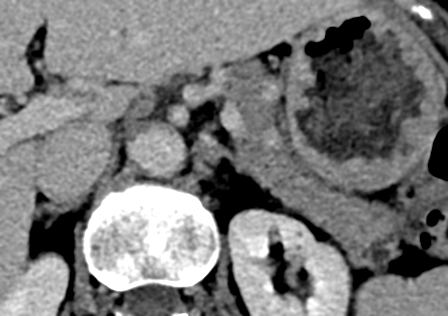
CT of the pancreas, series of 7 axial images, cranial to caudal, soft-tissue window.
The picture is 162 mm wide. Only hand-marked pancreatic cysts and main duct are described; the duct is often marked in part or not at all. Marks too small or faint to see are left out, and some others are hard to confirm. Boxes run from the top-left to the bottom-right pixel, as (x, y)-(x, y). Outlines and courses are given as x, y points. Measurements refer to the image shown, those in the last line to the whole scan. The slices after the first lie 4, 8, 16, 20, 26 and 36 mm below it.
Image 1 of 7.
There is a pancreatic cyst, measuring about 1.1 x 1.0 cm on this slice. Position of the cyst: (361, 240)-(389, 265).
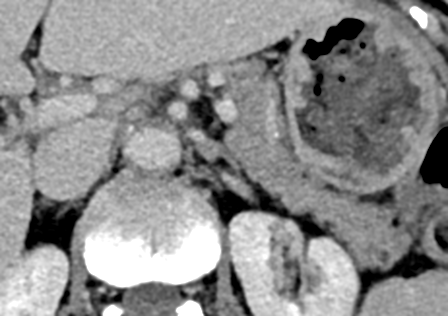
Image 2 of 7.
This slice shows a cyst in the pancreas, about 5 mm. Cyst at (383, 256).
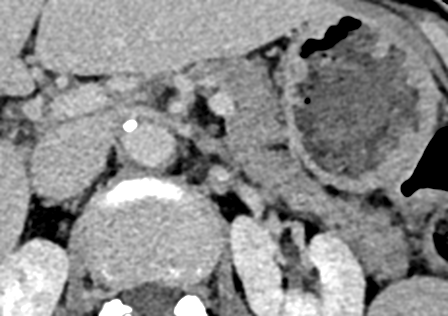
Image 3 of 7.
The main duct crosses this plane, about 1 mm in caliber. Main duct: (261, 148).
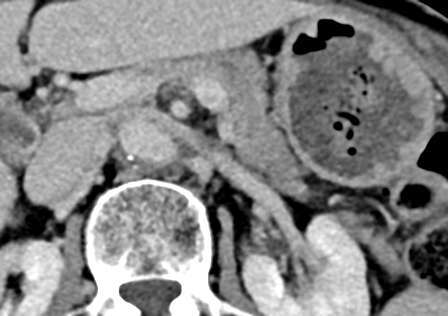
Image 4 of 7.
This slice does not pass through a cyst. The main duct crosses this plane, about 2 mm wide. Position of the main duct: (222, 63).
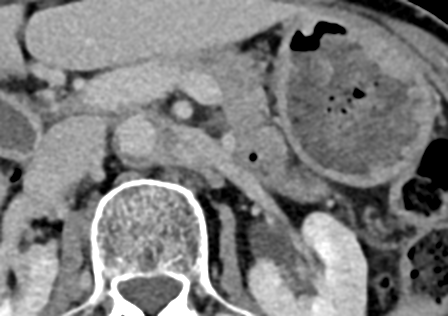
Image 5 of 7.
This slice does not pass through a cyst. The main duct crosses this plane, about 2 mm in caliber. Position of the main duct: (204, 60).
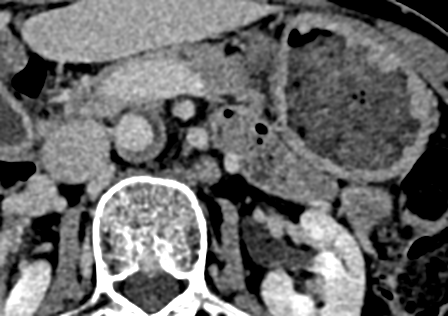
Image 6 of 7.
No pancreatic cyst is seen on this slice. The main duct crosses this plane, about 2 mm wide. Main duct at (180, 55).
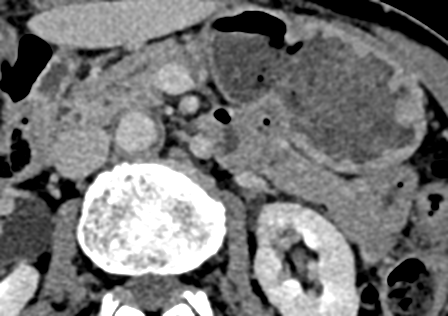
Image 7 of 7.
No pancreatic cyst is seen on this slice. The main pancreatic duct runs in this plane for about 9 mm, about 2 mm in caliber. The main duct runs through (131, 75) (144, 67).
Conclusion: Pancreatic cyst, up to 19 mm. The main duct measures up to about 2 mm.